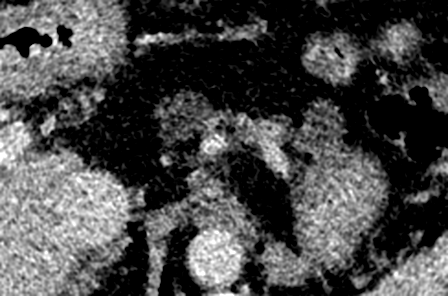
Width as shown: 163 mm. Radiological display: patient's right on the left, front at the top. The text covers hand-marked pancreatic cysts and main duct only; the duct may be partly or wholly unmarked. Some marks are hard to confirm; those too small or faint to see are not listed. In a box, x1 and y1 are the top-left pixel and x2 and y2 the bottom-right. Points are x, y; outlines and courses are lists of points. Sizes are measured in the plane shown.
Portal venous CT of the pancreas, axial slice, abdominal window (level 60, width 250 HU).
FINDINGS: This slice shows two cysts in the pancreas. From left to right on the picture: The first is about 22 by 15 mm. The second measures about 17 by 15 mm. The attenuation of the first is about 0 HU. The edge of the first cyst runs through 181,91 192,91 199,93 209,105 210,111 200,130 174,143 166,143 162,138 158,120 163,116 173,98. Outline of the second cyst: 318,107 325,107 337,113 340,120 338,125 340,136 336,140 333,147 326,151 312,148 298,136 312,126 312,114 314,109.
IMPRESSION: Two cystic lesions of the pancreas on this image.